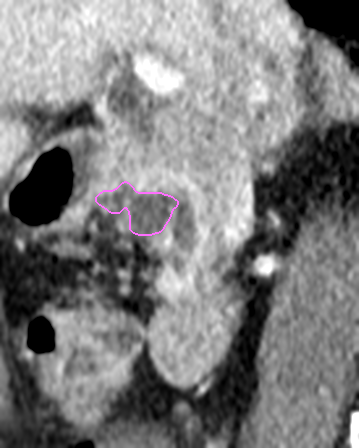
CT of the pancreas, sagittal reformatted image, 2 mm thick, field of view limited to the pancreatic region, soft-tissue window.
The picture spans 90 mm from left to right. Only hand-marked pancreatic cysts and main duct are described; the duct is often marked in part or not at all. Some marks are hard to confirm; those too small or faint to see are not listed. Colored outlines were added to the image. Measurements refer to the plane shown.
Findings: The pink outline marks a pancreatic cyst. This plane shows a cystic lesion in the pancreas, about 20 x 10 mm. Its attenuation is about 15 HU.
Impression: Cystic lesion in the pancreas.